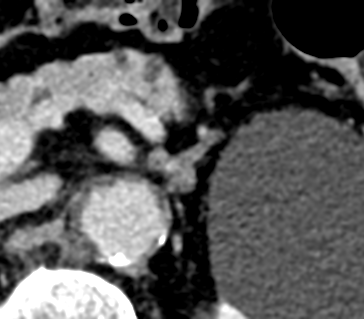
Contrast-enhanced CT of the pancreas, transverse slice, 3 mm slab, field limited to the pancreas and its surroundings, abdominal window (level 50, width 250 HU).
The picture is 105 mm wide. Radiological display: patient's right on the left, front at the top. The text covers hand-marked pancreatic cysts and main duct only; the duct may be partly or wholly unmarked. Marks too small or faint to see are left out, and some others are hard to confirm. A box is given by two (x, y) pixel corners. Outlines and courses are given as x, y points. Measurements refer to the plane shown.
This slice shows two cysts in the pancreas. From left to right on the picture: The first is about 6 by 5 mm. The second measures about 7 by 5 mm. Position of the first cyst: (113, 49)-(128, 68). Position of the second cyst: (143, 60)-(162, 82).